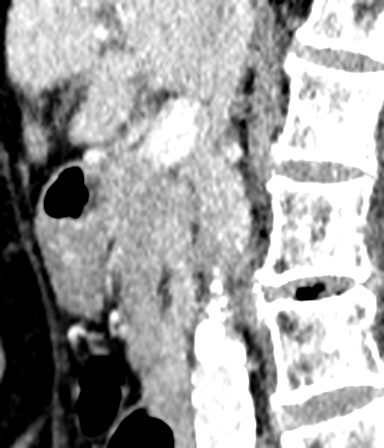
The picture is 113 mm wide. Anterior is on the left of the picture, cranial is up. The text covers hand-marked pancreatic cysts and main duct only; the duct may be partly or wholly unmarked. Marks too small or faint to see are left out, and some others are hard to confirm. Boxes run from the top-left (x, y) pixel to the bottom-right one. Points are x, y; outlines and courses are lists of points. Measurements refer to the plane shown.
Contrast-enhanced CT of the pancreas, sagittal reformat, averaged over 3 mm, soft-tissue window.
Findings: No pancreatic cyst is seen on this plane. The main duct can be followed for about 15 mm on this plane, about 4 mm in diameter. The main duct runs through 163,311 166,272.
Conclusion: Main duct up to about 4 mm wide where seen.